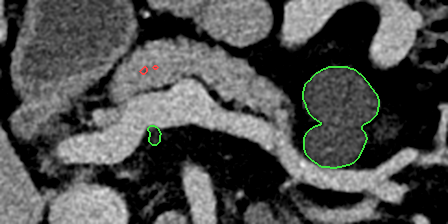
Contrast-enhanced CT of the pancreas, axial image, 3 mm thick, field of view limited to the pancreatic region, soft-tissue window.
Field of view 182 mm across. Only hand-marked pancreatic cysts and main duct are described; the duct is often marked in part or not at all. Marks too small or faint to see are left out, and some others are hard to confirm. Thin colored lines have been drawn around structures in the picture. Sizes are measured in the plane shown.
- Outlines: The structures outlined in green are cystic lesions of the pancreas. The structure outlined in red is the main pancreatic duct.
- Cysts: Two pancreatic cysts are seen on this slice. From left to right on the picture: The first measures about 7 by 4 mm. The second is about 41 by 31 mm.
- Measurements: The attenuation of the second is about 5 HU.
- Impression: Two pancreatic cysts in this view.